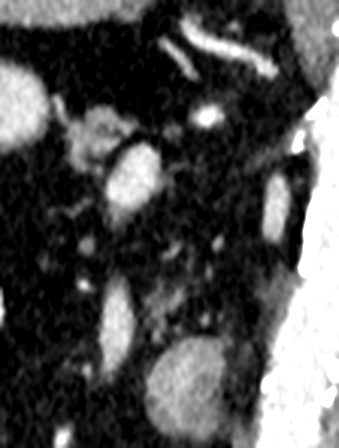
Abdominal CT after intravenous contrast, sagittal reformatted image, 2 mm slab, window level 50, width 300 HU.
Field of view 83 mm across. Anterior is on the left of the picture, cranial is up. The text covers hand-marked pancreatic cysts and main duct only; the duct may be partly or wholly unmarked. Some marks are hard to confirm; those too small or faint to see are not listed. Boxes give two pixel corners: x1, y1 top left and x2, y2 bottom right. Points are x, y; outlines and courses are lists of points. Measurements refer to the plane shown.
On this image: No pancreatic cyst is seen on this plane. The main duct crosses this plane, about 3 mm in diameter. Main duct at (102, 128).
Impression: Main pancreatic duct up to about 3 mm in this view.